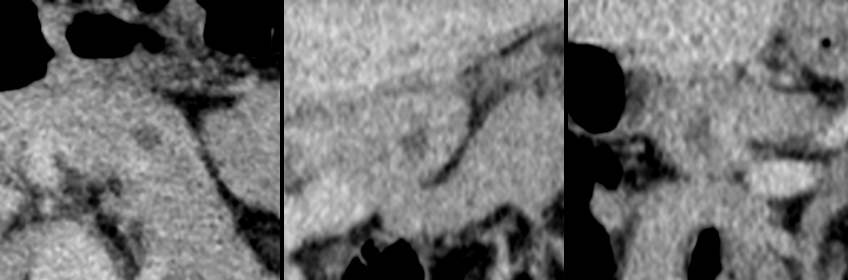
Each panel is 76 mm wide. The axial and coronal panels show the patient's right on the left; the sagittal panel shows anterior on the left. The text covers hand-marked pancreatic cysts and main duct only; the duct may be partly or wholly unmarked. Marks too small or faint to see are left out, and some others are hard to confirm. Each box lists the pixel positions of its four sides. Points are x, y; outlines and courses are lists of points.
Portal venous phase CT of the upper abdomen, axial, coronal and sagittal images through one lesion, left to right, window level 60, width 250 HU.
On this image: Pancreatic cyst, seen in three planes. Dimensions on these planes: 9 (transverse) x 9 (AP) x 13 (craniocaudal) mm. Its attenuation is about 35 HU. Outline of the cyst on the axial panel: (138, 121) (151, 124) (159, 130) (161, 142) (154, 149) (144, 150) (132, 138) (130, 130). The edge of the cyst on the coronal panel runs through (417, 123) (423, 123) (428, 127) (426, 153) (422, 158) (407, 153) (398, 143) (399, 137). Outline of the cyst on the sagittal panel: (701, 110) (706, 112) (710, 119) (709, 133) (713, 139) (710, 152) (707, 156) (693, 145) (687, 143) (682, 136) (682, 129) (685, 124) (695, 118).
Summary: Pancreatic cyst, up to 13 mm.